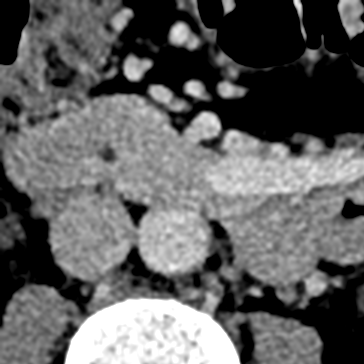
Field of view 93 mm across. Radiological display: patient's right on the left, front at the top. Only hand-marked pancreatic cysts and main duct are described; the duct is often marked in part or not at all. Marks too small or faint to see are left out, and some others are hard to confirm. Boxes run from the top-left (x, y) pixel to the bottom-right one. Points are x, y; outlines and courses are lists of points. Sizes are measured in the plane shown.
CT of the pancreas, axial slice, field limited to the pancreas and its surroundings, window level 70, width 220 HU.
On this image: This slice shows a cyst in the pancreas, about 5 mm. Cyst: (107, 155).
Summary: 5 mm cyst in the pancreas.